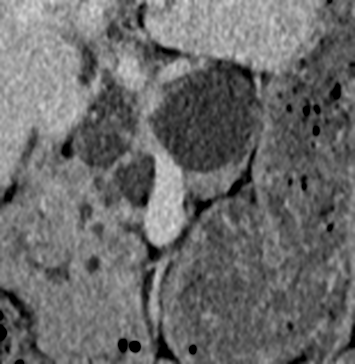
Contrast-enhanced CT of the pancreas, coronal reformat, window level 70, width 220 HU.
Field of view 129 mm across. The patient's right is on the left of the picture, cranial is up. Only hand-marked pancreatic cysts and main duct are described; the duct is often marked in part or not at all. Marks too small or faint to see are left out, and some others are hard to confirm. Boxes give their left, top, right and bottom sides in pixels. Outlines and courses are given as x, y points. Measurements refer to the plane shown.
- Cysts: This plane shows four cystic areas. They are listed from left to right on the picture. The first measures about 5 mm. The second is about 29 by 18 mm. The third measures about 2.0 x 1.5 cm. The fourth is about 42 x 35 mm. The second, third and fourth are parts of one lesion that join on other planes. The second and third are under 3 mm apart and together measure about 44 x 25 mm.
- Measurements: The attenuation of the second is about 20 HU. The third measures about 15 HU. The attenuation of the fourth is about 10 HU.
- Position: First area: left=88, top=259, right=99, bottom=270. Second area: left=81, top=90, right=137, bottom=168. Third area: left=113, top=153, right=154, bottom=206. Fourth area at left=153, top=64, right=258, bottom=172.
- Impression: Two pancreatic cysts in this view.